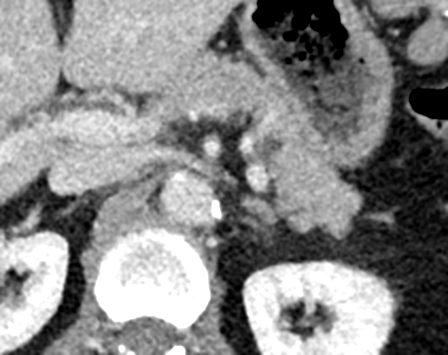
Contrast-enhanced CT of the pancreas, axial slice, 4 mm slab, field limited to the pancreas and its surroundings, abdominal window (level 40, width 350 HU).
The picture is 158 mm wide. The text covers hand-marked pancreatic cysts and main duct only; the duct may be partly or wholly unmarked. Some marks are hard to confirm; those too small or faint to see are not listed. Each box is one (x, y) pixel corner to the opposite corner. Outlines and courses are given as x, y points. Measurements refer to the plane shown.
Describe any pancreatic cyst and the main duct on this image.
Pancreatic cystic lesion, about 9 by 7 mm in this plane. It measures about 15 HU, against about 100 HU in the tissue around it. The main duct crosses this plane, about 3 mm in caliber. Cyst: (258, 136) to (282, 158). Main duct at (224, 75).